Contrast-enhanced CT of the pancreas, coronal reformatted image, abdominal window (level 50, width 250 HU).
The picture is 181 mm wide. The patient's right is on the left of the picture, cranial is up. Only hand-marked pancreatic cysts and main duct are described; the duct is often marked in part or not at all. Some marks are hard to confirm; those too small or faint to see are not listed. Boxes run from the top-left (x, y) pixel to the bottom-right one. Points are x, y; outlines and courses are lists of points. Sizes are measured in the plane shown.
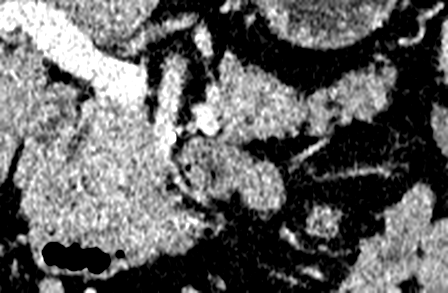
- Cysts: This plane shows a cyst in the pancreas, about 5 mm.
- Position: Position of the cyst: (243, 114) to (251, 125).
- Impression: 5 mm cyst in the pancreas.